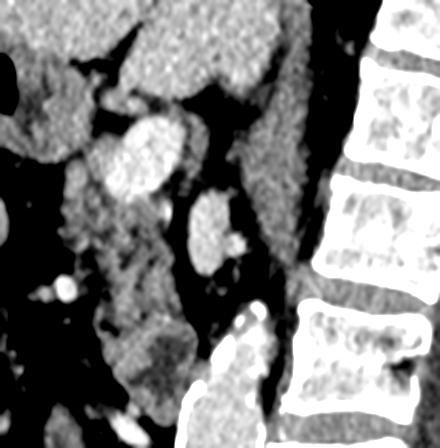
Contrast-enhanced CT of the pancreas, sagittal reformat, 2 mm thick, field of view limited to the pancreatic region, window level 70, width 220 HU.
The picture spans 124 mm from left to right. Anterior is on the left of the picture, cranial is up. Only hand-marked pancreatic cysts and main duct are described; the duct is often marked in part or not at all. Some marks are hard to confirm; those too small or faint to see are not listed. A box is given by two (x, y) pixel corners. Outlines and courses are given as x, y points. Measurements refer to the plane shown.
Findings: This plane does not pass through a cyst. The main duct is cut in two separate segments on this plane, about 4 mm in caliber. The first duct segment runs through (92, 180) (108, 204). The second duct segment runs through (133, 233) (150, 248).
Summary: Main duct up to about 4 mm wide where seen.